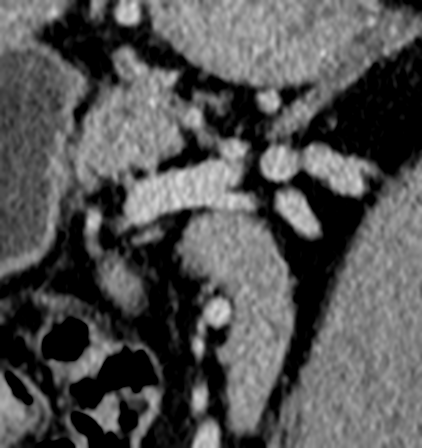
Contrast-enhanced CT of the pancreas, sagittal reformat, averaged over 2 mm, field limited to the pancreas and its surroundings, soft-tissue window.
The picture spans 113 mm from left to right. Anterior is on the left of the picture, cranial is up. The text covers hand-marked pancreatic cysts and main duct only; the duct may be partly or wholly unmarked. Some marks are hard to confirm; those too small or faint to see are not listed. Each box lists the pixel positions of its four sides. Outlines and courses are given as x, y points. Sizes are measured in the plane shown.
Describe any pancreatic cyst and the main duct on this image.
This plane does not pass through a cyst. The main duct is cut in two separate segments on this plane, about 4 mm in caliber. First duct segment at (112, 137). Position of the second duct segment: (125, 109).